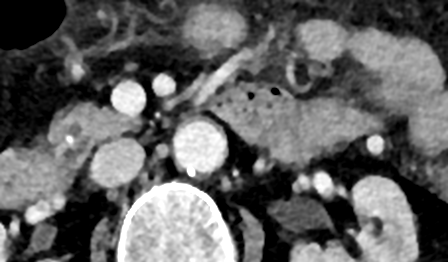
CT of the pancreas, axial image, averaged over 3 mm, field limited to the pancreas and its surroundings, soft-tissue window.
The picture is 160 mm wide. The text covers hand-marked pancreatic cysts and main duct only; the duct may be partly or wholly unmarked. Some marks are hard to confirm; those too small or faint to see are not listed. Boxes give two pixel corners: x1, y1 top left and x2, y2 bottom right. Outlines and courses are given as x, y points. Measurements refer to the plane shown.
Pancreatic cyst, about 5 mm in this plane. The main pancreatic duct is cut across, about 4 mm in caliber. Position of the cyst: (75, 129). Position of the main duct: (80, 148).